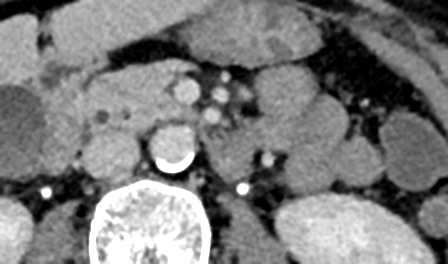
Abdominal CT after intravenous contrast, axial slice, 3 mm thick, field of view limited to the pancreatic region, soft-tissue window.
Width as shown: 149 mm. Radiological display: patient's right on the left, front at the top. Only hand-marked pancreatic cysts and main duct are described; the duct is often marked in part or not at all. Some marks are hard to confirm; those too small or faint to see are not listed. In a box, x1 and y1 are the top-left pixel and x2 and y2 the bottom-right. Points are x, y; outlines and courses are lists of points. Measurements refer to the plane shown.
No pancreatic cyst is seen on this slice. The main duct crosses this plane, about 2 mm wide. Main duct: (126, 115).